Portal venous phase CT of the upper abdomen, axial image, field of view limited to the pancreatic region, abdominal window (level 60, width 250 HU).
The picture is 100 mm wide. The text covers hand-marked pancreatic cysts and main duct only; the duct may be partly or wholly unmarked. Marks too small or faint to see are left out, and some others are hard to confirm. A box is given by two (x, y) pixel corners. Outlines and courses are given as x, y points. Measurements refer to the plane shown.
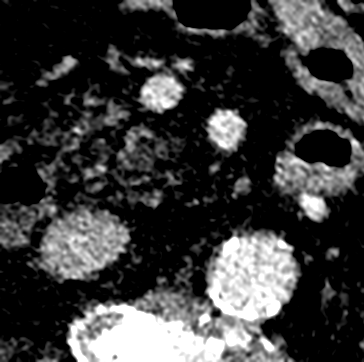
FINDINGS: This slice shows a cyst in the pancreas, about 16 x 8 mm. The edge of the cyst runs through (164, 140) (176, 140) (179, 142) (181, 146) (179, 152) (168, 158) (158, 160) (145, 171) (138, 171) (132, 168) (126, 158) (128, 153) (145, 141) (159, 142).
Conclusion: Pancreatic cyst.